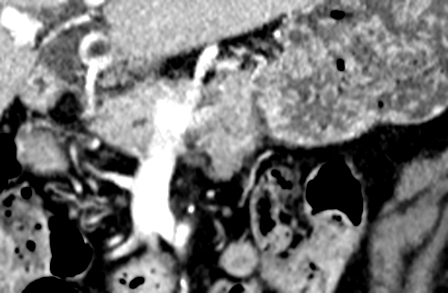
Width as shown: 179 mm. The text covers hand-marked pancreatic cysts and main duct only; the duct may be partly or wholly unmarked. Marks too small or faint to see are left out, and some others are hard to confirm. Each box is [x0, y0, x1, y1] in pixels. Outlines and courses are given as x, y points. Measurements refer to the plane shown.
Portal venous CT of the pancreas, coronal reformatted image, 2 mm thick, abdominal window (level 50, width 250 HU).
No pancreatic cyst is seen on this plane. The main pancreatic duct meets this plane in two places, about 3 mm in caliber. First duct segment at (143, 121). Second duct segment at (227, 130).